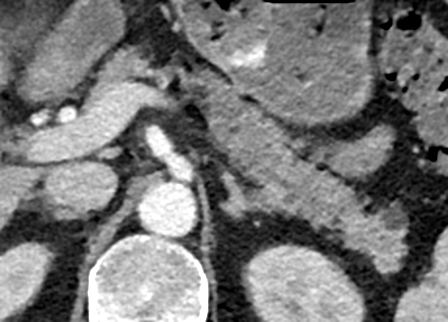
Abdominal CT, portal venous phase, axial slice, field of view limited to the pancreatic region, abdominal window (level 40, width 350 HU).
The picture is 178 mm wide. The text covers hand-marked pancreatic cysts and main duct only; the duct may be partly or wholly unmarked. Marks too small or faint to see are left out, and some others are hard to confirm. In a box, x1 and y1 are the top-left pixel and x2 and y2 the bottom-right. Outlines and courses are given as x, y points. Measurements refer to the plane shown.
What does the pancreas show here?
This slice shows a cystic lesion in the pancreas, about 9 mm. Its attenuation is about 0 HU. The edge of the cyst runs through 390,209 397,210 403,219 403,223 396,230 389,230 382,220 382,216.